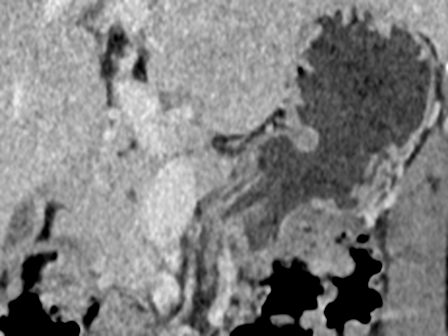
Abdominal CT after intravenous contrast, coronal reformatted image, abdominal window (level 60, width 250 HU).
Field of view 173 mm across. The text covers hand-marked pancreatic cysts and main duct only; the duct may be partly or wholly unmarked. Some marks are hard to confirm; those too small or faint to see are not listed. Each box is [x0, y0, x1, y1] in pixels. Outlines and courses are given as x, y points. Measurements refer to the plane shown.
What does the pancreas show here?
This plane shows two cysts in the pancreas. They are listed from left to right, the upper first where one lies above another. The first measures about 5 mm. The second is about 6 x 4 mm. The main duct is cut in two separate segments on this plane, about 3 mm in diameter. Position of the first cyst: (133, 142). Second cyst: [126, 188, 135, 201]. First duct segment: (120, 153). Position of the second duct segment: (189, 152).